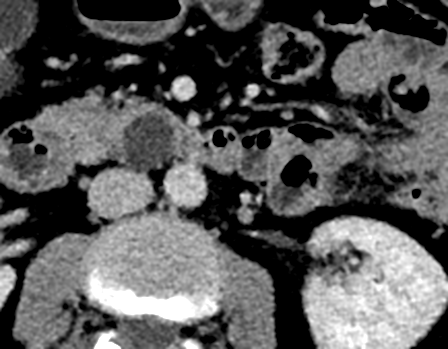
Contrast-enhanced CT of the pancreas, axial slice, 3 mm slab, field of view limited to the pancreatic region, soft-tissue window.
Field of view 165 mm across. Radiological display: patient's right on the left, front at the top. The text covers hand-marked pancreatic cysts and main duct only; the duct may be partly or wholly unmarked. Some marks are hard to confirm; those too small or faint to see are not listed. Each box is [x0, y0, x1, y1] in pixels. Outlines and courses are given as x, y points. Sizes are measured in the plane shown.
- Cysts: A cyst is seen in the pancreas; it measures about 23 x 20 mm here.
- Measurements: Its attenuation is about 10 HU.
- Position: Outline of the cyst: 147,112 156,113 162,116 172,126 174,136 174,139 171,143 172,151 168,160 159,162 151,169 145,171 136,171 127,163 127,155 124,150 123,143 123,131 130,122 138,116.
- Impression: Pancreatic cyst.